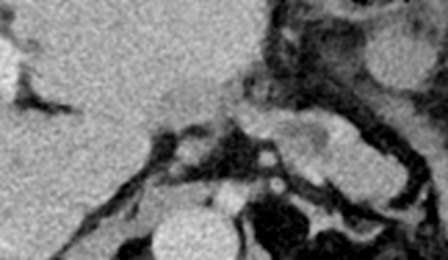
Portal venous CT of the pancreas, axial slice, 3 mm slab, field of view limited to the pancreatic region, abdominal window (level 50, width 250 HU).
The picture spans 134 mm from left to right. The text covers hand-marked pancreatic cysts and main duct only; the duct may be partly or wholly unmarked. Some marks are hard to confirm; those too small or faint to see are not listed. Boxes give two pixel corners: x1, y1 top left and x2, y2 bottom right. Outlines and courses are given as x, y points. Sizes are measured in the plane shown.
A cystic lesion is seen in the pancreas; it measures about 16 by 8 mm here. Its attenuation is about 25 HU. The edge of the cyst runs through 284,121 290,121 296,125 313,124 325,130 328,133 328,139 324,151 320,154 314,154 303,138 291,137 279,132 277,129 278,125.